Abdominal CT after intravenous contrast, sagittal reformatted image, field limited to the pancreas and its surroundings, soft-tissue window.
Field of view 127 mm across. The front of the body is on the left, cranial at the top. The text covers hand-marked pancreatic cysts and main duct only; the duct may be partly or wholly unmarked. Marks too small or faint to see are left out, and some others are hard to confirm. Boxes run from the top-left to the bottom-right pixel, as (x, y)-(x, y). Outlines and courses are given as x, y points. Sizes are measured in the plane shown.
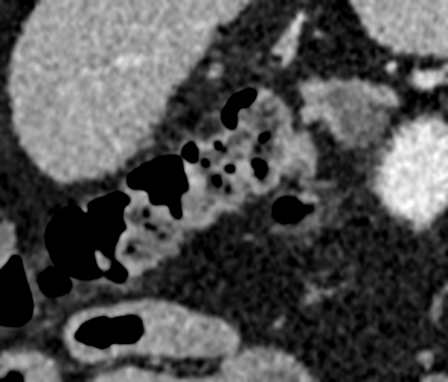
{"cysts": "There is a pancreatic cystic lesion, measuring about 20 by 16 mm on this plane.", "measurements": "Its attenuation is about 10 HU.", "position": "Position of the cyst: (322, 88)-(385, 148).", "impression": "Cystic lesion in the pancreas."}